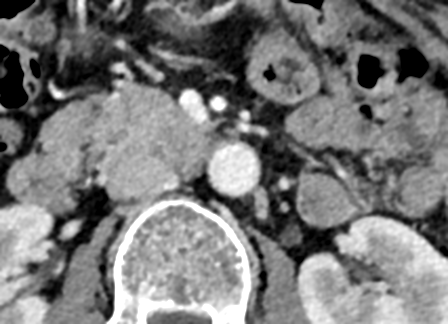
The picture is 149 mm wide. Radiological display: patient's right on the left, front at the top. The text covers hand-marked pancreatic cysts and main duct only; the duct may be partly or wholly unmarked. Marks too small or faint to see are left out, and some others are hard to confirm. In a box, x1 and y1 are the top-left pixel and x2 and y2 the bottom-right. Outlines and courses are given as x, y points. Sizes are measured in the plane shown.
CT of the pancreas, transverse slice, 3 mm thick, abdominal window (level 50, width 300 HU).
Description: No pancreatic cyst is seen on this slice. The main pancreatic duct is cut across, about 4 mm in diameter. Position of the main duct: (114, 139).
Conclusion: Main pancreatic duct up to about 4 mm in this view.